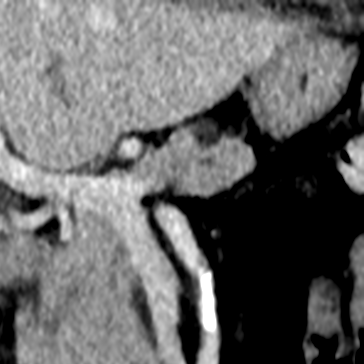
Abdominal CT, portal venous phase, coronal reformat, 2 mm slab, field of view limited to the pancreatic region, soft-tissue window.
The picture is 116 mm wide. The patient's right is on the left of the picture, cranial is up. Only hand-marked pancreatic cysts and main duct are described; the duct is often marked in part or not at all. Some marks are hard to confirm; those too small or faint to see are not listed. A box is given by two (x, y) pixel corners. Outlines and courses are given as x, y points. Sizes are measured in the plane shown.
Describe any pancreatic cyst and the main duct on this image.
Pancreatic cyst, about 10 by 9 mm in this plane. Its attenuation is about 5 HU. It lies about 3 mm from the main duct. The main pancreatic duct is cut across, about 2 mm in diameter. Cyst: (194, 118)-(221, 148). Main duct at (207, 161).